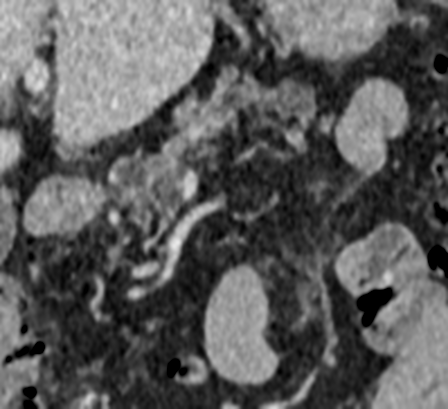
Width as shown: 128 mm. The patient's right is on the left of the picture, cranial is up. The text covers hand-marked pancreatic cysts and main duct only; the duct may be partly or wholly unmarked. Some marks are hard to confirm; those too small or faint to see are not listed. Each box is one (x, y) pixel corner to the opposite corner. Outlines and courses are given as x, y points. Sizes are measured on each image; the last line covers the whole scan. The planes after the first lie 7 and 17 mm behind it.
Abdominal CT, portal venous phase, 3 coronal reformats from front to back, soft-tissue window.
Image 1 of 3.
This plane shows two cystic lesions in the pancreas. From left to right on the picture: The first measures about 19 x 9 mm. The second is about 7 by 6 mm. Position of the first cyst: (117, 160) to (175, 205). Second cyst at (288, 91) to (312, 110).
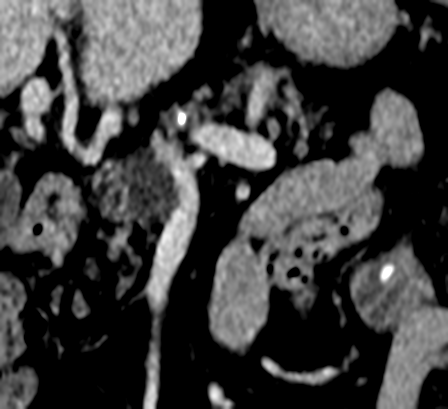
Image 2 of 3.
There is a pancreatic cystic lesion, measuring about 20 x 15 mm on this plane. Position of the cyst: (124, 149) to (178, 215).
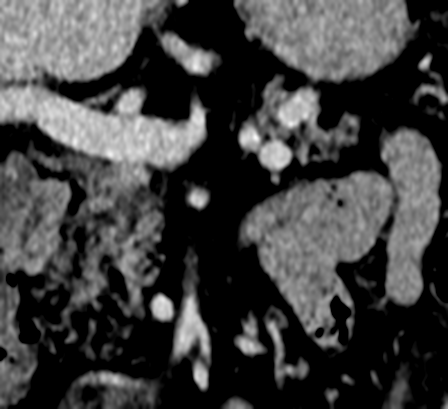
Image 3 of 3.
Pancreatic cystic lesion, about 15 x 8 mm in this plane. Cyst: (113, 185) to (164, 222).
Impression: Two pancreatic cysts; the largest measures up to 28 mm.